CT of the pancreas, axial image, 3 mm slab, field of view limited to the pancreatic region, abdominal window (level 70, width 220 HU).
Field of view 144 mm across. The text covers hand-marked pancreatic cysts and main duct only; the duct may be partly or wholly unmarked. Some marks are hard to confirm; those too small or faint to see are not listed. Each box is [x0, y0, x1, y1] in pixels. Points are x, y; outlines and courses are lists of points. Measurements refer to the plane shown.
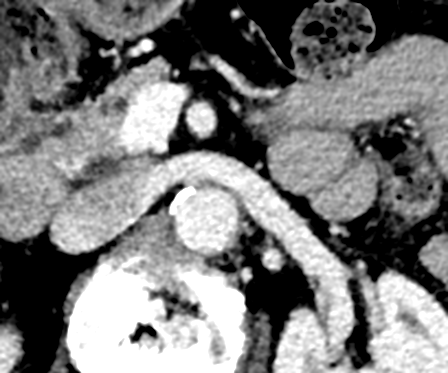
Description: This slice shows a cystic lesion in the pancreas, about 5 mm. The main duct crosses this plane, about 3 mm in caliber. Cyst: (121, 104). Main duct: (104, 107).
Impression: Cystic lesion in the pancreas. Main pancreatic duct up to about 3 mm in this view.